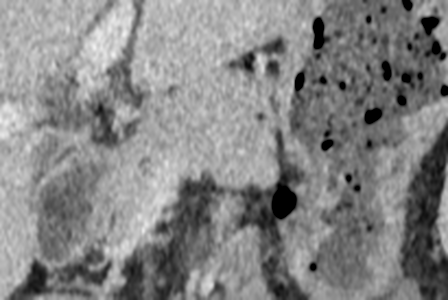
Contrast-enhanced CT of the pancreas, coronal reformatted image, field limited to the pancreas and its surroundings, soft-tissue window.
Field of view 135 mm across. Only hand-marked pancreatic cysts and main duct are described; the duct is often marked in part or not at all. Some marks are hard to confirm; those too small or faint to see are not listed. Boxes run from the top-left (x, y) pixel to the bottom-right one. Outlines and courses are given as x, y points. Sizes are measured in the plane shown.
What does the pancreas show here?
This plane shows a cyst in the pancreas, about 3 mm. The main pancreatic duct is cut across, about 3 mm in diameter. Cyst: (259, 115). Main duct at (145, 160).